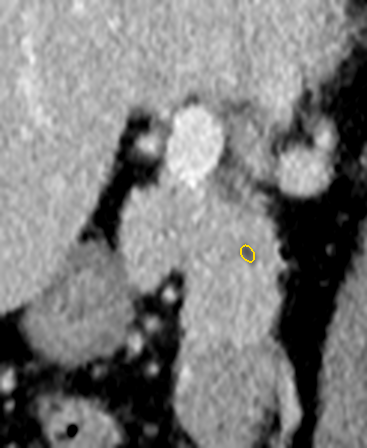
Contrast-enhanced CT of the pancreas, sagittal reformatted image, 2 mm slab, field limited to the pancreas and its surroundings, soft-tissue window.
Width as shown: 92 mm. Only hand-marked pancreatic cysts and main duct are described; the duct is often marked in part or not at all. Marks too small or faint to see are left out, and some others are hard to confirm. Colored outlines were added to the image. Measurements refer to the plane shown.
{"outlines": "The structure outlined in yellow is the main pancreatic duct.", "cysts": "This plane does not pass through a cyst.", "main duct": "The main duct crosses this plane, about 3 mm wide.", "impression": "Main pancreatic duct up to about 3 mm in this view."}